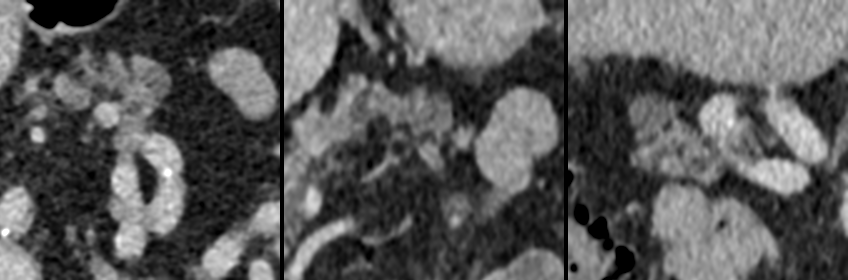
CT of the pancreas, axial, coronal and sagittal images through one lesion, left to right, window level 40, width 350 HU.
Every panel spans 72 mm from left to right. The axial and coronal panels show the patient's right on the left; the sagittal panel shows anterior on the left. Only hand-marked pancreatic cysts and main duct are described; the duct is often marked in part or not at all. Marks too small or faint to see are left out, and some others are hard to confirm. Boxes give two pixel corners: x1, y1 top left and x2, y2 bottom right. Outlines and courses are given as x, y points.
The three planes cross in a pancreatic cyst. On these planes it measures about 7 mm transverse, 7 mm anteroposterior and 6 mm craniocaudal. The panels also cut one other cyst. Cyst on the axial panel: x1=142 y1=68 x2=168 y2=92. Cyst on the coronal panel: x1=422 y1=100 x2=449 y2=123. Cyst on the sagittal panel at x1=635 y1=100 x2=660 y2=123.